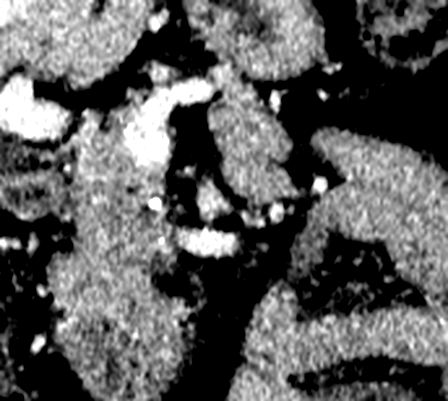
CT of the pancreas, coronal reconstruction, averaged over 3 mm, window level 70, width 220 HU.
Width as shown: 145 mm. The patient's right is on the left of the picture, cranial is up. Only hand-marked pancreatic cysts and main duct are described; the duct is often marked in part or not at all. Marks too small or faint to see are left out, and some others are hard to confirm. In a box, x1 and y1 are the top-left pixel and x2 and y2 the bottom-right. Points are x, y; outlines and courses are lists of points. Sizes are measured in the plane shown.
Description: This plane does not pass through a cyst. The main pancreatic duct is cut across, about 3 mm in diameter. Main duct at (248, 125).
IMPRESSION: Main pancreatic duct up to about 3 mm in this view.